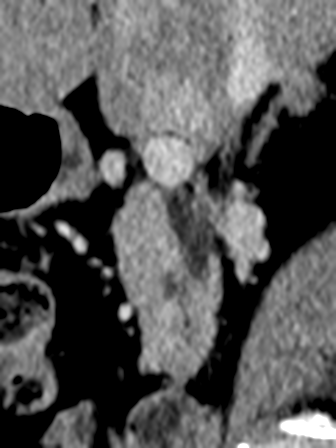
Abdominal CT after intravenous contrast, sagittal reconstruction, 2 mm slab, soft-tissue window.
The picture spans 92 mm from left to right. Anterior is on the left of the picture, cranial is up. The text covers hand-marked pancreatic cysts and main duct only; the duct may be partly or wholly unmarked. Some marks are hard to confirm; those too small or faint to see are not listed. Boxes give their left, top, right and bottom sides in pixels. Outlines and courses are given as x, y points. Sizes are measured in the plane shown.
FINDINGS: There is a pancreatic cystic lesion, measuring about 7 by 3 mm on this plane. The main duct can be followed for about 8 mm on this plane, about 3 mm in diameter. Position of the cyst: left=163, top=274, right=175, bottom=298. The main duct runs through (186, 317) (189, 335).
Summary: Pancreatic cystic lesion. Main pancreatic duct up to about 3 mm in this view.